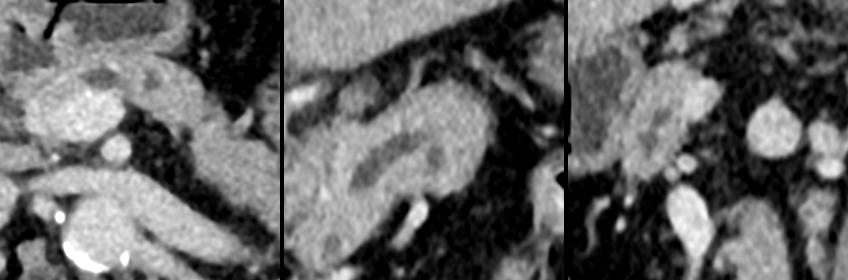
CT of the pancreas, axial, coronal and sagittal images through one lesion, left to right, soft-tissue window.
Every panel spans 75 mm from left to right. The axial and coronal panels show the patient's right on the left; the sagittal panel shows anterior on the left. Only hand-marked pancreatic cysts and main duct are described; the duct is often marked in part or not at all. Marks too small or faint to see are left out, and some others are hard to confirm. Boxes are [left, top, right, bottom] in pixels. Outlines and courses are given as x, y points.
The three planes cross in a pancreatic cyst. Dimensions on these planes: 5 (transverse) x 5 (AP) x 8 (craniocaudal) mm. The main pancreatic duct is visible on the axial, coronal and sagittal panels, about 5 mm in caliber. Cyst on the axial panel: [143, 72, 159, 89]. Position of the cyst on the coronal panel: [426, 144, 441, 169]. Position of the cyst on the sagittal panel: [640, 128, 657, 155].